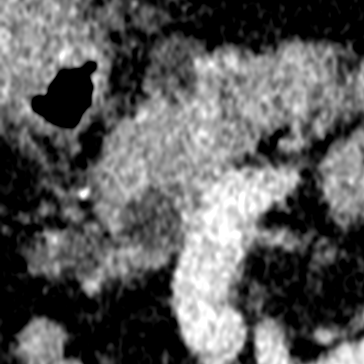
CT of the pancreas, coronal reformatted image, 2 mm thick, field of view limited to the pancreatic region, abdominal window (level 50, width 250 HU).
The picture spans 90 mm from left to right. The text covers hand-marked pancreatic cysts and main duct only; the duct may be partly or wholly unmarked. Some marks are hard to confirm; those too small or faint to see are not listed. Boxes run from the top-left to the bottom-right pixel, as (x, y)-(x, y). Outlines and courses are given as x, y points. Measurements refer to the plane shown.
Description: This plane shows three cystic lesions in the pancreas. From left to right on the picture: The first is about 1.4 x 1.1 cm. The second measures about 18 by 15 mm. The third is about 18 x 11 mm. The attenuation of the first is about 10 HU. The second measures about 5 HU. The attenuation of the third is about 0 HU. First cyst at (55, 226)-(104, 276). Position of the second cyst: (120, 185)-(182, 248). Position of the third cyst: (153, 40)-(195, 110).
Conclusion: Three cystic lesions of the pancreas on this image.